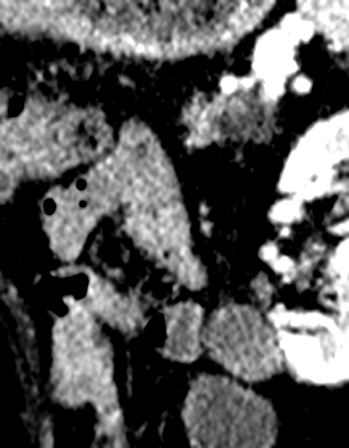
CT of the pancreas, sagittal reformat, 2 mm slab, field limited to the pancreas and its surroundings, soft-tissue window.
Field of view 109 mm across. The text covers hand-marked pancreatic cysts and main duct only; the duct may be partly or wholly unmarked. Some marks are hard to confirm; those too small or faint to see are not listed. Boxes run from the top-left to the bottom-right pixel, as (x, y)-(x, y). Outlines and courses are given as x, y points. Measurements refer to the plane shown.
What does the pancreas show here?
Pancreatic cyst, about 20 by 14 mm in this plane. Position of the cyst: (210, 94)-(272, 140).